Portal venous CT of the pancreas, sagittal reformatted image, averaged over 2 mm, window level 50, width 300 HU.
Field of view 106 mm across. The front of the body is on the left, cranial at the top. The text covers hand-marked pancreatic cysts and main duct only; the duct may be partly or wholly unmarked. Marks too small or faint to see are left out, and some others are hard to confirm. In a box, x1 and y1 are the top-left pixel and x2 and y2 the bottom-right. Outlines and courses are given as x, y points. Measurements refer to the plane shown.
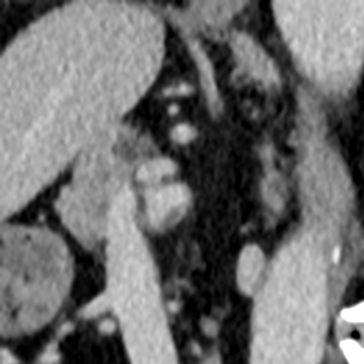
- Cysts: A cystic lesion is seen in the pancreas; it measures about 16 x 8 mm here.
- Measurements: It measures about 15 HU.
- Position: Cyst at x1=112 y1=133 x2=164 y2=162.
- Impression: Cystic lesion in the pancreas.